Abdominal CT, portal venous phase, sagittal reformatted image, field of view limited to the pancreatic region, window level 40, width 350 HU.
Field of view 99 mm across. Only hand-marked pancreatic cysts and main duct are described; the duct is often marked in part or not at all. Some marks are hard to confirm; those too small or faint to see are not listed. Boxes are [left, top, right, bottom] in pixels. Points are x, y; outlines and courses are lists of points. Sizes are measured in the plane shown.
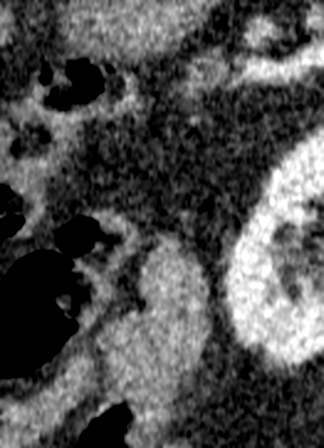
Description: This plane shows a cyst in the pancreas, about 6 by 3 mm. Cyst at [197, 62, 216, 71].
IMPRESSION: Pancreatic cyst.